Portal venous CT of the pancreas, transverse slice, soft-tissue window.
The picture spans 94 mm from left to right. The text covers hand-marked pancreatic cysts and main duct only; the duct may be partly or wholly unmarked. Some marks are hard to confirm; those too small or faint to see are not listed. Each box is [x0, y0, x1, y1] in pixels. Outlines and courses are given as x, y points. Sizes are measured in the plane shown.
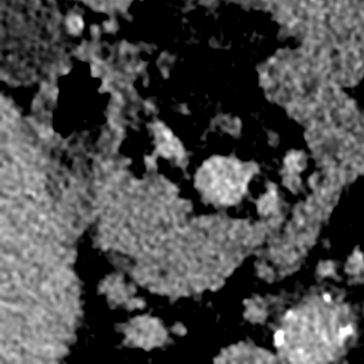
Description: This slice shows a cyst in the pancreas, about 4 mm. Cyst: (164, 272).
IMPRESSION: Cyst in the pancreas.